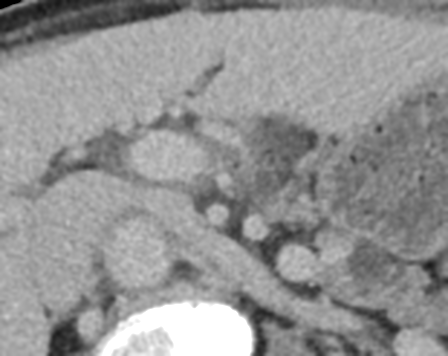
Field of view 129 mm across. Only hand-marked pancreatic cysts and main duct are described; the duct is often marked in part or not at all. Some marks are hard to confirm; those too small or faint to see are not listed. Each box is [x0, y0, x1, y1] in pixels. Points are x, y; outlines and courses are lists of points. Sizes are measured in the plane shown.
CT of the pancreas, axial image, averaged over 3 mm, field of view limited to the pancreatic region, soft-tissue window.
On this image: Two pancreatic cystic lesions are seen on this slice. From left to right on the picture: The first is about 24 by 14 mm. The second is about 11 by 10 mm. The second measures about 10 HU, against about 55 HU in the tissue around it. Position of the first cyst: [254, 121, 307, 197]. Second cyst at [348, 241, 385, 277].
Summary: Two pancreatic cysts in this view.